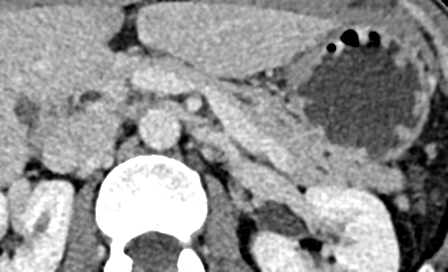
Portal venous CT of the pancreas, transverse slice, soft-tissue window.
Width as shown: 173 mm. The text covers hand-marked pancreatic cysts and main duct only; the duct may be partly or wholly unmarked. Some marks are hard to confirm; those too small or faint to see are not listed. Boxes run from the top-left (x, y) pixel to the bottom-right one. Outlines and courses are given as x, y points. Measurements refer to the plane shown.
FINDINGS: This slice shows a cystic lesion in the pancreas, about 10 by 7 mm. The main duct is cut in three separate segments on this slice, about 3 mm in caliber. Outline of the cyst: 127,79 129,80 131,87 143,96 140,100 137,100 132,104 126,103 126,98 130,92 130,89 126,85. First duct segment at (245, 100). Position of the second duct segment: (280, 121). Third duct segment: (321, 169).
Conclusion: Pancreatic cystic lesion. Main duct up to about 3 mm wide where seen.